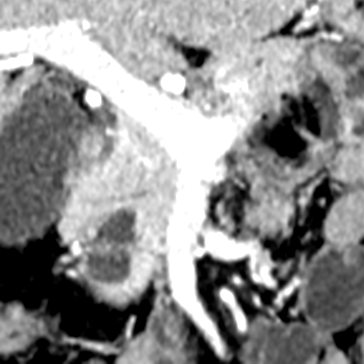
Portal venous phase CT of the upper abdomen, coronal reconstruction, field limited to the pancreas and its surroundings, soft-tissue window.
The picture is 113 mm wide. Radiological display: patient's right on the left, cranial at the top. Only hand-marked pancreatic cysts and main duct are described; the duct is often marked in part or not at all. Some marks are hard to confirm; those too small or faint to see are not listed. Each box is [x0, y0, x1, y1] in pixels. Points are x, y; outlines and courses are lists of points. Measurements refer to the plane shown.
Description: A cyst is seen in the pancreas; it measures about 2.5 x 1.4 cm here. It measures about 20 HU. The distance from it to the main pancreatic duct is about 4 mm. The main duct is cut in two separate segments on this plane, about 2 mm wide. The edge of the cyst runs through 121,208 127,208 133,211 133,232 135,242 127,249 128,273 120,282 109,283 102,280 96,280 88,272 87,258 98,249 94,243 94,239 99,229 112,213. First duct segment at (140, 194). Position of the second duct segment: (258, 61).
Impression: 25 mm cyst in the pancreas. Main duct up to about 2 mm wide where seen.